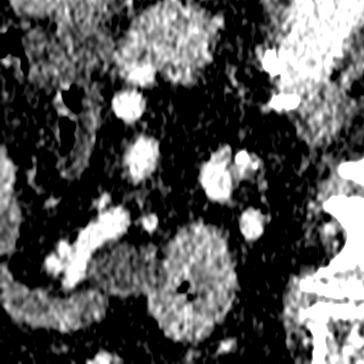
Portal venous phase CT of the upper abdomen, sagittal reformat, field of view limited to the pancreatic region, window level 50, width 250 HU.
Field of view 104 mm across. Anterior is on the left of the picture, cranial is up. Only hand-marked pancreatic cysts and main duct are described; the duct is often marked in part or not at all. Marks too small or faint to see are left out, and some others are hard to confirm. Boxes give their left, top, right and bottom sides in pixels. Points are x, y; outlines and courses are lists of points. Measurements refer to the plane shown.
- Cysts: A cyst is seen in the pancreas; it measures about 2.5 x 1.6 cm here.
- Position: Position of the cyst: left=85, top=240, right=169, bottom=296.
- Impression: Cyst in the pancreas.